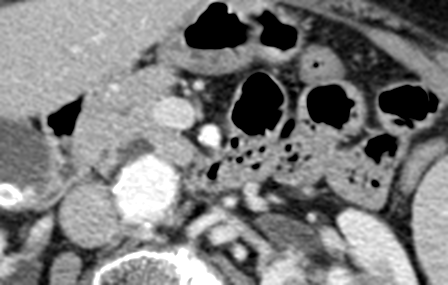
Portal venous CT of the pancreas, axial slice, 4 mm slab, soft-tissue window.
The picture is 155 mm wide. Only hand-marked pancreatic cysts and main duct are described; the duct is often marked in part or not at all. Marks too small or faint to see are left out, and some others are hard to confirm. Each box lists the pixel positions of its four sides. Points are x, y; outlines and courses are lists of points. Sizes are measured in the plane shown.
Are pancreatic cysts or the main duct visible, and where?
Pancreatic cyst, about 12 by 6 mm in this plane. It measures about 10 HU, against about 105 HU in the tissue around it. Cyst at left=120, top=137, right=153, bottom=156.